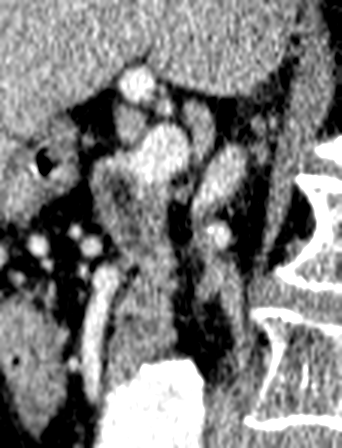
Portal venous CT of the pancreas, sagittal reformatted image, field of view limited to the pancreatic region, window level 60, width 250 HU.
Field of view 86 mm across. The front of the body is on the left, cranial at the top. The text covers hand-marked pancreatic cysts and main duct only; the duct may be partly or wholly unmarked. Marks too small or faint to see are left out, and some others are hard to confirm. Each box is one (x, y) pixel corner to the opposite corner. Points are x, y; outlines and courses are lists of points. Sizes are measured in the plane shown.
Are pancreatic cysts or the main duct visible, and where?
Pancreatic cyst, about 10 by 4 mm in this plane. The main pancreatic duct is cut across, about 5 mm in caliber. Outline of the cyst: 128,222 137,224 137,235 145,240 150,247 149,257 145,258 131,249 129,244 131,236 125,226. Position of the main duct: (119, 189).